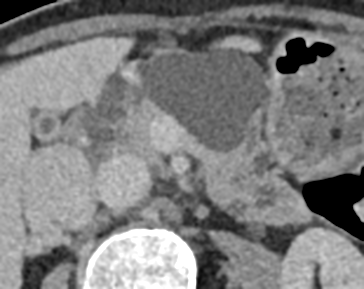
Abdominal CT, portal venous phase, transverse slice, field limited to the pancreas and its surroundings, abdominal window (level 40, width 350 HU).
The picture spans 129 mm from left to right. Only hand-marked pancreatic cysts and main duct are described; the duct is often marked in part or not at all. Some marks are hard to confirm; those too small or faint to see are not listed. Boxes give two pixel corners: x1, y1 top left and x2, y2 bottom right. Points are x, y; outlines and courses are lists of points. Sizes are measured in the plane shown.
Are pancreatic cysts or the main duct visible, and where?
There are four pancreatic cysts in view. They are listed from left to right, the upper first where one lies above another. The first is about 67 x 36 mm. The second is about 7 x 6 mm. The third measures about 7 by 6 mm. The fourth measures about 8 by 7 mm. The attenuation of the first is about 10 HU; the surrounding tissue measures about 70 HU. The attenuation of the second is about 20 HU. The second lies about 4 mm from the main duct. The attenuation of the third is about 5 HU; the surrounding tissue measures about 60 HU. The third lies about 5 mm from the main duct. The fourth measures about 20 HU, against about 65 HU in the tissue around it. The fourth comes within 1 mm of the main duct here. The main pancreatic duct meets this plane in two places, about 4 mm in caliber. Outline of the first cyst: 219,48 247,53 266,75 267,96 251,116 237,148 214,151 200,144 149,96 134,105 128,90 125,115 95,125 118,136 127,132 129,137 93,146 82,113 98,101 109,77 120,75 138,86 143,65 156,56 192,56. Second cyst: x1=227 y1=200 x2=245 y2=218. Third cyst at x1=254 y1=154 x2=271 y2=172. The edge of the fourth cyst runs through 264,186 270,187 273,191 274,201 270,208 261,207 255,199 257,191. Position of the first duct segment: (236, 180). Second duct segment at (260, 186).